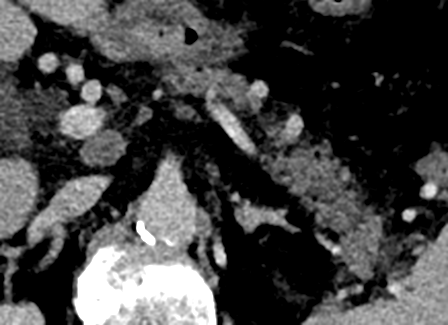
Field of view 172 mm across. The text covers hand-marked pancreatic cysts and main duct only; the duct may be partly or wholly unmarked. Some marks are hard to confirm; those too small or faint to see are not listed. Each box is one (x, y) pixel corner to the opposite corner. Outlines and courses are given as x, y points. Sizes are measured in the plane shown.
Contrast-enhanced CT of the pancreas, axial image, 3 mm thick, field limited to the pancreas and its surroundings, window level 70, width 220 HU.
A cystic lesion is seen in the pancreas; it measures about 6 by 5 mm here. Position of the cyst: (376, 261) to (390, 273).